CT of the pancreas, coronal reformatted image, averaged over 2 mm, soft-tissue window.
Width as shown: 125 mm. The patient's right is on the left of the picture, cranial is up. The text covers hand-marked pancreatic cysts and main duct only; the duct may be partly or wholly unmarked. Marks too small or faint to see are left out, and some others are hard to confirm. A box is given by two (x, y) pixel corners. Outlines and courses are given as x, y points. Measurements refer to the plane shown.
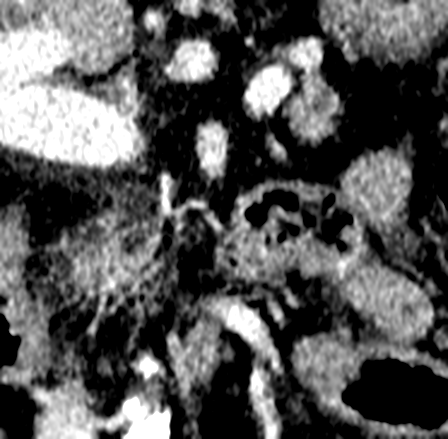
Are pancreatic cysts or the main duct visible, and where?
Three cystic areas are seen in the pancreas on this plane. They are listed from left to right on the picture. The first is about 5 mm. The second is about 8 by 6 mm. The third is about 3 mm. The first and second are parts of one lesion that join on other planes. First area at (90, 226). Second area at (121, 231)-(147, 254). Third area at (316, 104).